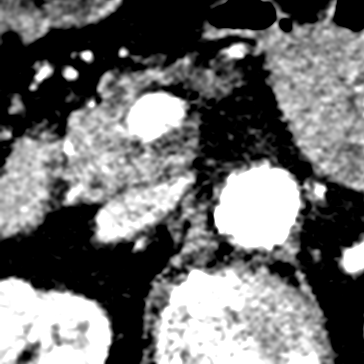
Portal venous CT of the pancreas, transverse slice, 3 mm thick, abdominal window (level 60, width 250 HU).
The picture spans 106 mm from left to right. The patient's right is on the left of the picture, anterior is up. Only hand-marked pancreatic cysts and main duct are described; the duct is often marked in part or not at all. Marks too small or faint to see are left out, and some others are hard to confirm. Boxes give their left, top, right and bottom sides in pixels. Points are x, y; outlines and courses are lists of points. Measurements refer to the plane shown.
- Cysts: Two pancreatic cystic lesions are seen on this slice. From left to right on the picture: The first is about 7 by 3 mm. The second is about 14 x 7 mm.
- Measurements: The attenuation of the second is about 20 HU.
- Position: First cyst: left=120, top=140, right=141, bottom=153. The edge of the second cyst runs through (183, 127) (190, 127) (194, 131) (184, 147) (164, 159) (158, 159) (152, 152) (152, 143) (169, 131).
- Impression: Two pancreatic cysts in this view.